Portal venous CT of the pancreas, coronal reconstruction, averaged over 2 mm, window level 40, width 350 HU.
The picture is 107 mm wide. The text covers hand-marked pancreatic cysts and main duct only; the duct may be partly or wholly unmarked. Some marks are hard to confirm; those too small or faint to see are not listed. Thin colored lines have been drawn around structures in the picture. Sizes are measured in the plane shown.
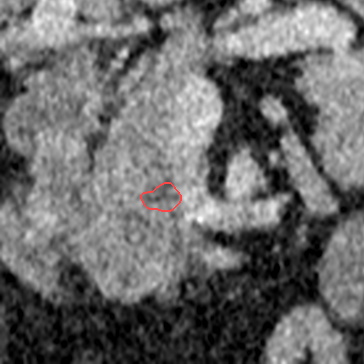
Findings: The structure outlined in red is a cystic lesion of the pancreas. This plane shows a cyst in the pancreas, about 11 x 8 mm. Its attenuation is about 15 HU; the surrounding tissue measures about 70 HU.
Conclusion: Cyst in the pancreas.